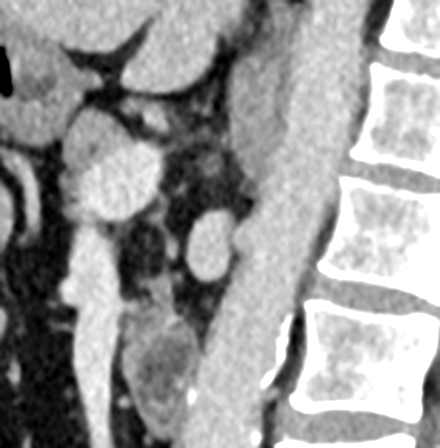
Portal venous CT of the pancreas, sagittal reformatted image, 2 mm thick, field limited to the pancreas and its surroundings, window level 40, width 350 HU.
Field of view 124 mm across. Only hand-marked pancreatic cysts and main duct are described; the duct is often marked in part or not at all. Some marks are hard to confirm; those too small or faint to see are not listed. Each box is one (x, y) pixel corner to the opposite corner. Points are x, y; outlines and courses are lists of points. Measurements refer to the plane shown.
No pancreatic cyst is seen on this plane. The main pancreatic duct is cut across, about 3 mm in caliber. Position of the main duct: (92, 149).